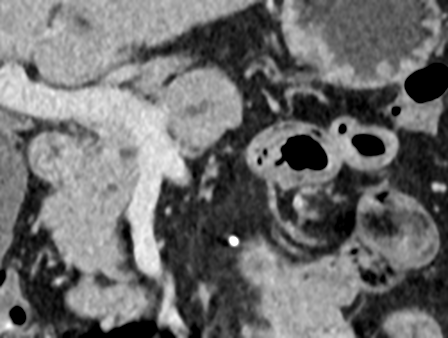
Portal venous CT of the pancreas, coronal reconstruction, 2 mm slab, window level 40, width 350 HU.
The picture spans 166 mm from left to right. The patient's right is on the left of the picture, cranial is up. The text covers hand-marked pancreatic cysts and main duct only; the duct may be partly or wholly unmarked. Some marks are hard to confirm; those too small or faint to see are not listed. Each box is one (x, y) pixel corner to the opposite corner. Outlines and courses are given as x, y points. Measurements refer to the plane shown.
Findings: The main duct is cut in three separate segments on this plane, 2 to 4 mm in caliber. Position of the first duct segment: (110, 187). Second duct segment at (125, 154). Third duct segment: (193, 111).
Impression: Main pancreatic duct up to about 4 mm in this view.